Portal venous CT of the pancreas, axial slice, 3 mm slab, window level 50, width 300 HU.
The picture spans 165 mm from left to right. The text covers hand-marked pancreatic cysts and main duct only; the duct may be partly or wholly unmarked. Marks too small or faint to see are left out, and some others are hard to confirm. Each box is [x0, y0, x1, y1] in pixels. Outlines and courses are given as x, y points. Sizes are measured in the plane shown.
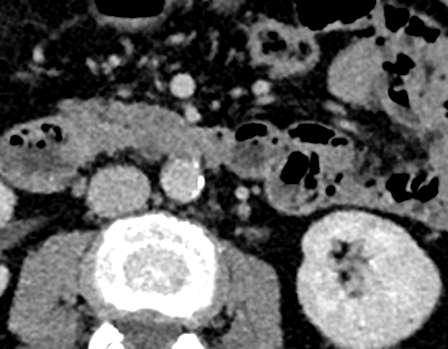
FINDINGS: Pancreatic cyst, about 6 by 4 mm in this plane. Cyst: [142, 137, 155, 153].
Summary: Pancreatic cyst.